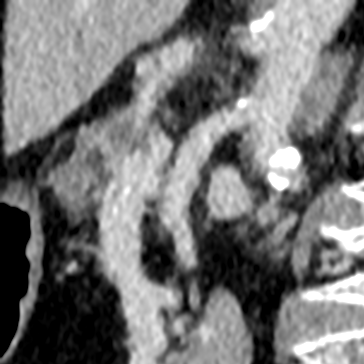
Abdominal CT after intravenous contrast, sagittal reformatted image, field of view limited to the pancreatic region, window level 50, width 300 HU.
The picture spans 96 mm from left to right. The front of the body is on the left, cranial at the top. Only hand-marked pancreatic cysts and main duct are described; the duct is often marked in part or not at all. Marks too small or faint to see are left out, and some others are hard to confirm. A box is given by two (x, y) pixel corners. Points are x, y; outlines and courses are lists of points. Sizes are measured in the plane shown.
A cystic lesion is seen in the pancreas; it measures about 5 mm here. Cyst at (87, 148)-(102, 166).